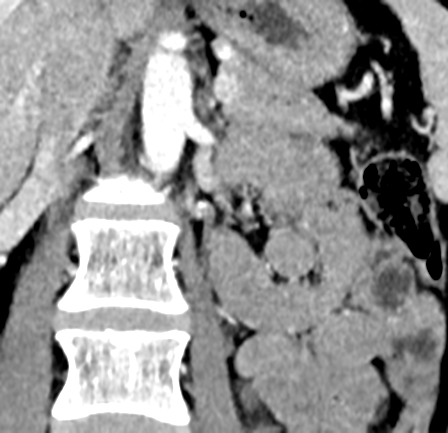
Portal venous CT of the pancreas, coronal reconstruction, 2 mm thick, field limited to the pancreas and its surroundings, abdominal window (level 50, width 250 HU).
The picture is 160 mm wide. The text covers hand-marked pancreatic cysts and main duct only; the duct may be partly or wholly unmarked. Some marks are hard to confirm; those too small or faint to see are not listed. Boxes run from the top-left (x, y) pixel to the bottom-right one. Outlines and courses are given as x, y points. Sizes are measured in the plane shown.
On this image: No pancreatic cyst is seen on this plane. The main duct crosses this plane, about 3 mm in diameter. Main duct: (273, 98).
Conclusion: Main pancreatic duct up to about 3 mm in this view.